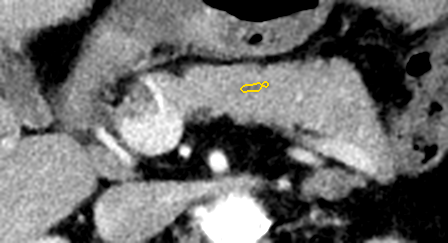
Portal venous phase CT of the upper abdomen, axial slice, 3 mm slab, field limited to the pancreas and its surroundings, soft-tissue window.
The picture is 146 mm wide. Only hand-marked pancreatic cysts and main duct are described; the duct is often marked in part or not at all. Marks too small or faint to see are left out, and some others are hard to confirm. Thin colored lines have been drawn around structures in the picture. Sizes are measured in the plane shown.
FINDINGS: The structure outlined in yellow is the main pancreatic duct. No pancreatic cyst is seen on this slice. The main duct crosses this plane, about 2 mm in caliber.
IMPRESSION: Main pancreatic duct up to about 2 mm in this view.